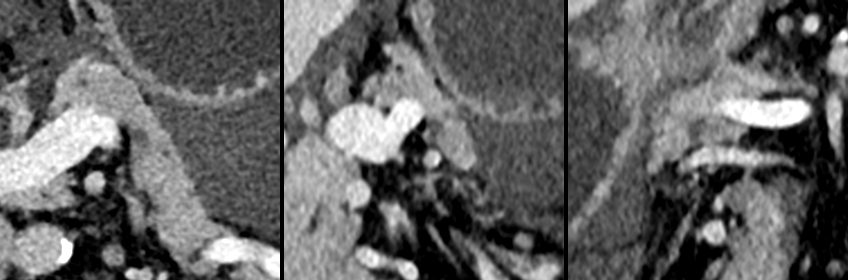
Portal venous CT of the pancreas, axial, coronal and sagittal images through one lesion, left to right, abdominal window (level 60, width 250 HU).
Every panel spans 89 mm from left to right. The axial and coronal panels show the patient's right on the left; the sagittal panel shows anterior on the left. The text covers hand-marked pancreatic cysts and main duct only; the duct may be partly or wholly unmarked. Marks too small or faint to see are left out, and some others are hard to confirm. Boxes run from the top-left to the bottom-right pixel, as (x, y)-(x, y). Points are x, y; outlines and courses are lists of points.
{"lesion": "Pancreatic cystic lesion, seen in three planes. Here it spans about 4 mm from side to side, 6 mm from front to back and 5 mm from top to bottom.", "main duct": "The main duct can be seen on the axial and coronal panels, about 3 mm in caliber.", "position": "Position of the cyst on the axial panel: (134, 131)-(147, 149). Cyst on the coronal panel: (429, 120)-(440, 135). Cyst on the sagittal panel at (689, 120)-(708, 136).", "impression": "Pancreatic cystic lesion, up to 6 mm."}